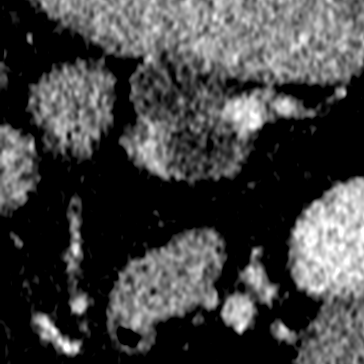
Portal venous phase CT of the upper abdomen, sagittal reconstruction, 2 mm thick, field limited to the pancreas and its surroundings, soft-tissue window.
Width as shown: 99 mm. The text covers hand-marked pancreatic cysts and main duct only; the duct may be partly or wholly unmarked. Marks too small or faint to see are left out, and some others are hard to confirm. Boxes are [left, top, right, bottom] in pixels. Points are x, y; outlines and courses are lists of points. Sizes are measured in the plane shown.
Pancreatic cystic lesion, about 35 x 22 mm in this plane. Its attenuation is about 10 HU. The edge of the cyst runs through 163,53 178,68 199,66 206,73 220,77 222,88 237,97 230,100 222,110 224,119 237,132 233,156 227,163 196,175 189,175 170,167 165,125 161,121 152,119 144,110 134,107 132,98 140,89 137,79 139,74 152,66.